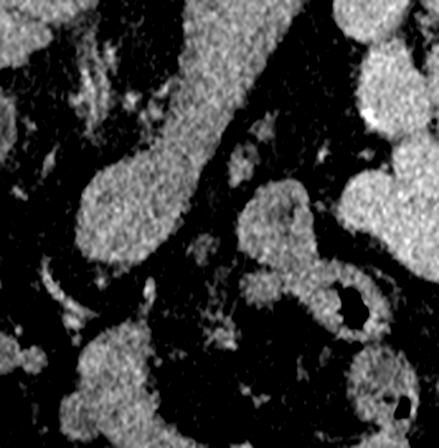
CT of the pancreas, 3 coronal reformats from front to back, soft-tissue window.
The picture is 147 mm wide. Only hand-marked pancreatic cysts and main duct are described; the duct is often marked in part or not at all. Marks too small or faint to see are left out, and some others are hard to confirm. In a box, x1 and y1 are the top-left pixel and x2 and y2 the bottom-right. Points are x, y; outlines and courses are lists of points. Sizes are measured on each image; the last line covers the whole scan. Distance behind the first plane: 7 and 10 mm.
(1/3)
This plane shows a cyst in the pancreas, about 9 x 8 mm. Cyst: x1=191 y1=239 x2=215 y2=263.
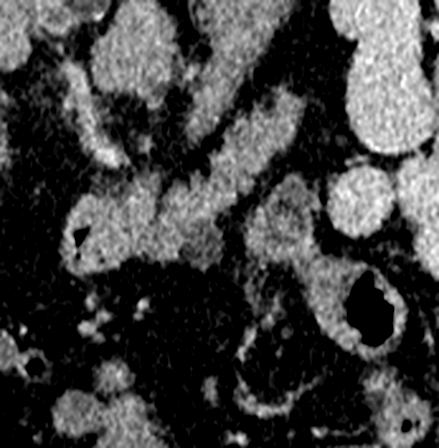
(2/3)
A cyst is seen in the pancreas; it measures about 15 x 12 mm here. Cyst: x1=184 y1=221 x2=221 y2=264.
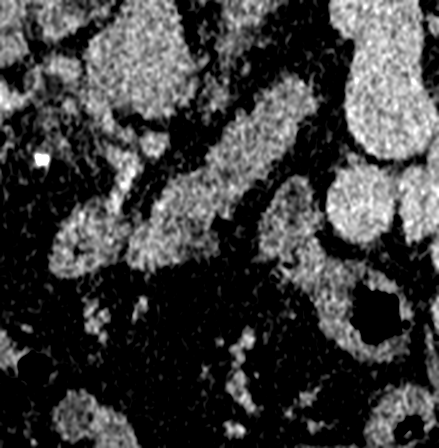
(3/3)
Two pancreatic cysts are seen on this plane. They are listed from left to right on the picture. The first measures about 10 mm. The second measures about 5 mm. First cyst at x1=188 y1=226 x2=216 y2=255. Second cyst at (227, 173).
Impression: Largest pancreatic cyst up to 18 mm.